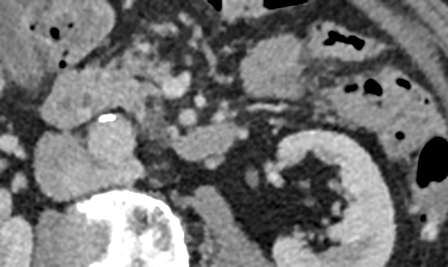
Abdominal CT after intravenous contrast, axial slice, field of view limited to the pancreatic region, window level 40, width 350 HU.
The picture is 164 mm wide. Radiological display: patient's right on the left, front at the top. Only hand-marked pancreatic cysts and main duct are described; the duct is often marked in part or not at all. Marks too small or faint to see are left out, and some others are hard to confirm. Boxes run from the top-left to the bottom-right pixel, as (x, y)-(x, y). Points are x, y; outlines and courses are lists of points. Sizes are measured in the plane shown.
FINDINGS: There is a pancreatic cystic lesion, measuring about 4 mm on this slice. Position of the cyst: (66, 103).
IMPRESSION: Pancreatic cystic lesion.